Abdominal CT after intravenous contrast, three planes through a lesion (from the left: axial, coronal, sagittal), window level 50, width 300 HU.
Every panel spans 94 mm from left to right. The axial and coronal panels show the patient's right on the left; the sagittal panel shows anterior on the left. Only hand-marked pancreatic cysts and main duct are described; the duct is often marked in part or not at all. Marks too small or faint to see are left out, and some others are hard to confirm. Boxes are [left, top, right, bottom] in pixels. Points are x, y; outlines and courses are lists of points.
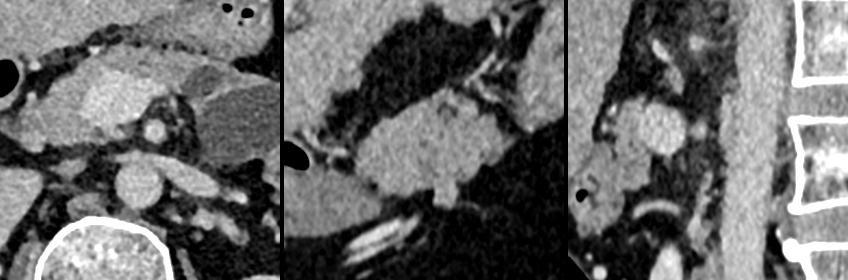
Description: Pancreatic cyst, seen in three planes. Here it spans about 3 mm from side to side, 2 mm from front to back and 3 mm from top to bottom. The panels also cut two other cysts. The main duct can be seen on the axial panel, about 2 mm in diameter. Cyst on the axial panel at (141, 62). Cyst on the coronal panel at (423, 143). Position of the cyst on the sagittal panel: (630, 142).
Conclusion: 3 mm cyst in the pancreas.